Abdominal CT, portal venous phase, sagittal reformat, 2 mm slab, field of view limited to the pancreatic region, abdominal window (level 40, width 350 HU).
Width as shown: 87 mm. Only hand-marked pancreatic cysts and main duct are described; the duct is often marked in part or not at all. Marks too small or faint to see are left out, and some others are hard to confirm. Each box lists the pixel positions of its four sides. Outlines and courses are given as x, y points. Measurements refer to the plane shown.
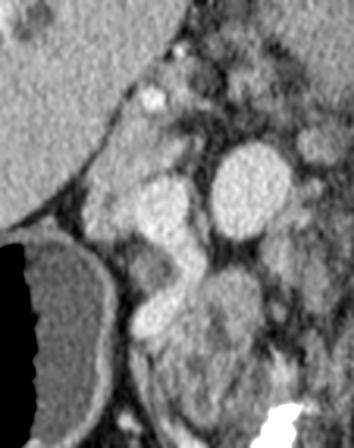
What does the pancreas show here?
The main duct crosses this plane, about 3 mm in diameter. Position of the main duct: (111, 196).